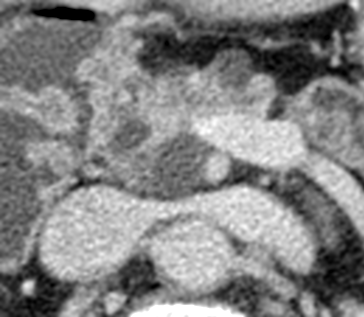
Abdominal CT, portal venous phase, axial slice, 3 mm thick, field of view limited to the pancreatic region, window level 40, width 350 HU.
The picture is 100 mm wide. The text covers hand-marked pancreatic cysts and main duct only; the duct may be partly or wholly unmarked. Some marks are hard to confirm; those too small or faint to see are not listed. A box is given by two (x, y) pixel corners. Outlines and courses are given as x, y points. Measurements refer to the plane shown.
On this image: This slice shows two cysts in the pancreas. They are listed from left to right on the picture. The first is about 17 by 13 mm. The second measures about 12 by 11 mm. The attenuation of the first is about 15 HU; the surrounding tissue measures about 85 HU. The attenuation of the second is about 5 HU. The main pancreatic duct is cut across, about 3 mm wide. First cyst: (150, 133)-(208, 190). Second cyst at (215, 49)-(252, 93). Position of the main duct: (245, 100).
Conclusion: Two cystic lesions of the pancreas on this image. Main pancreatic duct up to about 3 mm in this view.